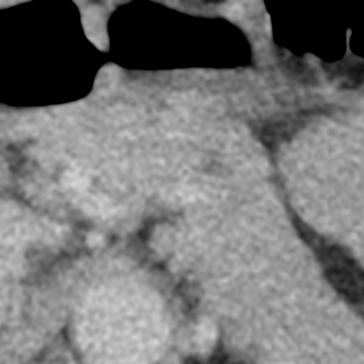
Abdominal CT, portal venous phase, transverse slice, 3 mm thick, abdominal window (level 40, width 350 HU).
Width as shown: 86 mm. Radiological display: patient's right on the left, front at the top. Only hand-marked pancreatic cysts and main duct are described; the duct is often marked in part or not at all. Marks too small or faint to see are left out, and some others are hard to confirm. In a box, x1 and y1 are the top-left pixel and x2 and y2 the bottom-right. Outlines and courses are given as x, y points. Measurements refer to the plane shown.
{"cysts": "This slice shows a cyst in the pancreas, about 9 by 6 mm.", "main duct": "The main pancreatic duct is cut across, about 2 mm in caliber.", "position": "Outline of the cyst: 206,148 215,149 220,153 228,167 226,175 222,177 208,175 198,168 201,157 200,150. Main duct: (315, 359).", "impression": "Pancreatic cyst. Main pancreatic duct up to about 2 mm in this view."}